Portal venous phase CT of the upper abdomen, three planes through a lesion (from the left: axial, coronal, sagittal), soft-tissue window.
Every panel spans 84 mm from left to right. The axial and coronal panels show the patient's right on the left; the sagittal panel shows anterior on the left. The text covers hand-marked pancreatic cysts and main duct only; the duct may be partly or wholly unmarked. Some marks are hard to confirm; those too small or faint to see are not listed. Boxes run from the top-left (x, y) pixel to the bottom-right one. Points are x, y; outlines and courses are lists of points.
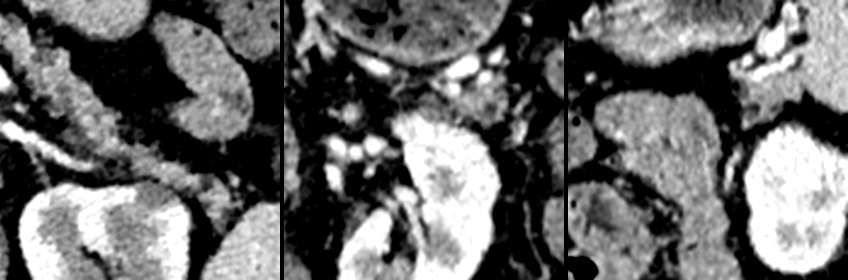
On this image: The three planes cross in a pancreatic cyst. Dimensions on these planes: 4 (transverse) x 6 (AP) x 5 (craniocaudal) mm. One further cyst is also in view. Cyst on the axial panel: (199, 174) to (212, 192). Cyst on the coronal panel at (483, 102) to (496, 118). Position of the cyst on the sagittal panel: (742, 102) to (760, 118).
IMPRESSION: 6 mm cyst in the pancreas.